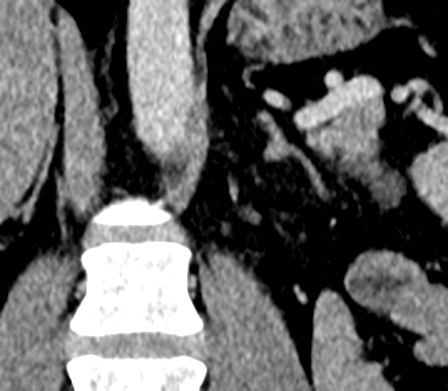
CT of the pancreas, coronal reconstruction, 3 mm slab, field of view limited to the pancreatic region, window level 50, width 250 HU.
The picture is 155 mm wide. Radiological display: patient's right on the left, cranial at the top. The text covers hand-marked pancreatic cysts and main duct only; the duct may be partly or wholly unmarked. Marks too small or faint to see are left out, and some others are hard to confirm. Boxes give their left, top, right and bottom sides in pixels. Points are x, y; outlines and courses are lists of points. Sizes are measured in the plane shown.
Description: Pancreatic cyst, about 14 by 11 mm in this plane. It measures about 15 HU. Outline of the cyst: (379, 172) (397, 174) (403, 185) (402, 189) (397, 194) (393, 205) (386, 209) (382, 209) (380, 207) (370, 188) (372, 178).
Summary: Pancreatic cyst.